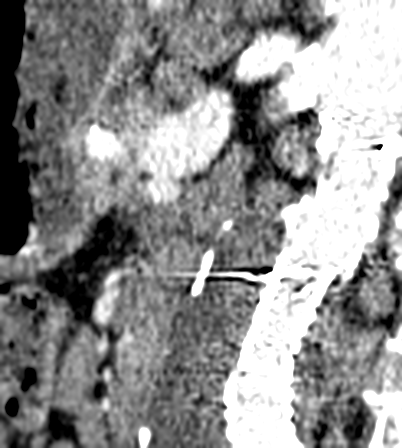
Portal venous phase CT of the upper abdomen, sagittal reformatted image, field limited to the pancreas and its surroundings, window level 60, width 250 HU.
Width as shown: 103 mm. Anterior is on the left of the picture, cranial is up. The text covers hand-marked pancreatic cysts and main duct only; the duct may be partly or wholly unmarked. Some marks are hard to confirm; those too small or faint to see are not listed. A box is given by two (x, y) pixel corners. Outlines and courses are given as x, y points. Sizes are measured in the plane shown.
On this image: This plane does not pass through a cyst. The main duct crosses this plane, about 3 mm wide. Main duct at (117, 173).
Summary: Main pancreatic duct up to about 3 mm in this view.